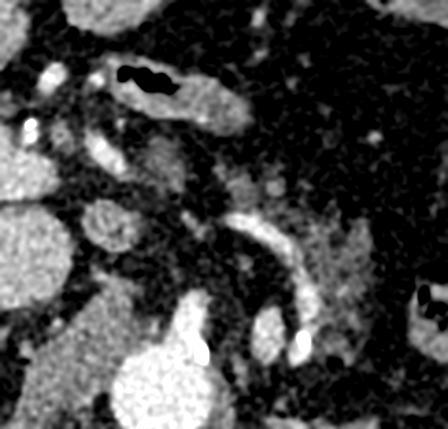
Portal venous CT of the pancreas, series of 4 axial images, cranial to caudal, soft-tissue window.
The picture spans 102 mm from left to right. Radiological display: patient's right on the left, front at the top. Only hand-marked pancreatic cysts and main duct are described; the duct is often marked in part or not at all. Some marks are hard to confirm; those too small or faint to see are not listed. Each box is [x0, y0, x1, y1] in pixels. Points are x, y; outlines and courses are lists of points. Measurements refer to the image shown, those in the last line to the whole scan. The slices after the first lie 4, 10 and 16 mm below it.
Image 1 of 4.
This slice shows a cyst in the pancreas, about 14 x 10 mm. Position of the cyst: [140, 134, 188, 192].
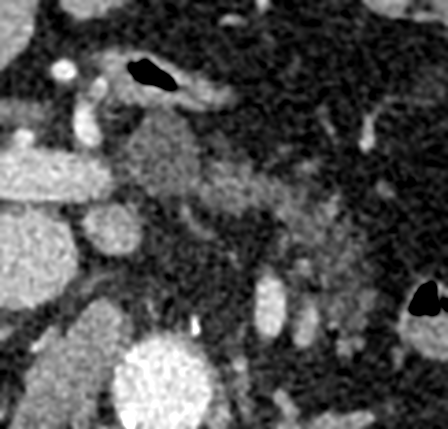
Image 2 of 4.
This slice shows a cyst in the pancreas, about 20 x 15 mm. It measures about 10 HU. Position of the cyst: [131, 113, 198, 197].
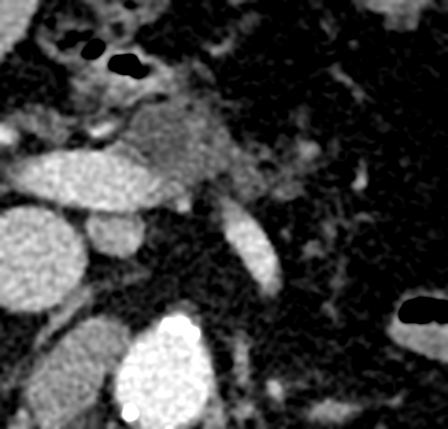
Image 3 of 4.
Pancreatic cyst, about 15 by 13 mm in this plane. Its attenuation is about 5 HU; the surrounding tissue measures about 30 HU. Cyst: [131, 110, 189, 167].
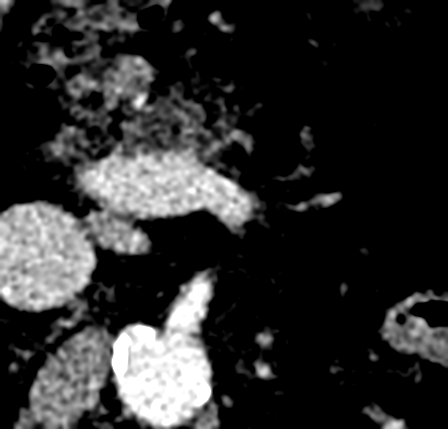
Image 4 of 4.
There is a pancreatic cyst, measuring about 11 by 10 mm on this slice. Position of the cyst: [138, 105, 183, 148].
Conclusion: One cyst in the pancreas, 29 mm.